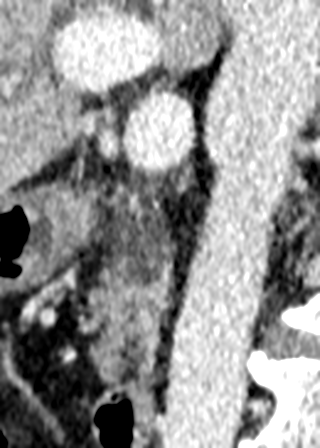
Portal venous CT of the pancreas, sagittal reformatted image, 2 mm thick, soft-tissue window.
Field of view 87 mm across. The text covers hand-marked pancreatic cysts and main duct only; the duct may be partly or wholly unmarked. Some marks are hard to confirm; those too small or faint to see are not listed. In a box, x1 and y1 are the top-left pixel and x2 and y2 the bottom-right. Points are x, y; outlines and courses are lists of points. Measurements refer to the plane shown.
Findings: There is a pancreatic cyst, measuring about 20 x 14 mm on this plane. It measures about 15 HU. The edge of the cyst runs through 116,224 163,224 166,227 168,244 159,246 149,260 149,263 157,272 157,278 149,284 134,283 128,285 125,283 127,263 124,257 117,255 115,252 117,235 113,226.
Conclusion: Cyst in the pancreas.